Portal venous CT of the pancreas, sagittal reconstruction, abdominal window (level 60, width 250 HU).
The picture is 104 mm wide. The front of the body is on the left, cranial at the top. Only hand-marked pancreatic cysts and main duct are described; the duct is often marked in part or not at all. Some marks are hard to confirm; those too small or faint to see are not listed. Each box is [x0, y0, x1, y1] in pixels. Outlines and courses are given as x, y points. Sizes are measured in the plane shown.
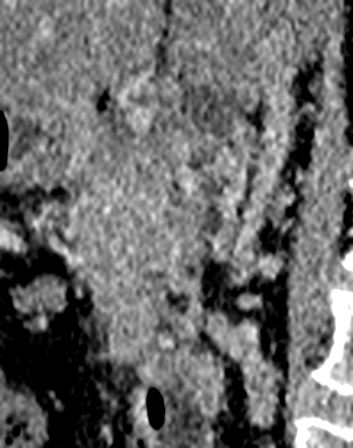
FINDINGS: There are two pancreatic cystic lesions in view. From left to right on the picture: The first is about 5 mm. The second is about 7 by 6 mm. First cyst: (161, 275). Second cyst: [168, 293, 185, 312].
Summary: Two pancreatic cysts in this view.